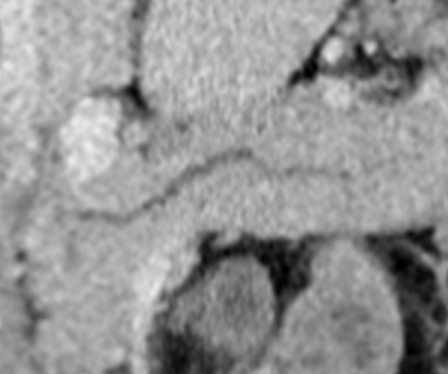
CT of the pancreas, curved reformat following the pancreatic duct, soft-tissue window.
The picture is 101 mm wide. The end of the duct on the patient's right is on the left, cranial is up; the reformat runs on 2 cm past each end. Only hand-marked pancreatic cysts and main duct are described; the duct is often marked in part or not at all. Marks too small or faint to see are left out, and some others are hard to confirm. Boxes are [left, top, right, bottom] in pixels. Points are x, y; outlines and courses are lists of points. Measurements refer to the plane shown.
The main pancreatic duct can be followed for about 60 mm in one stretch, and one shorter segment is also cut; it is about 3 mm wide. The first duct segment runs through 86,216 137,213 178,183 221,158 271,172 324,170. Second duct segment: (344, 175).